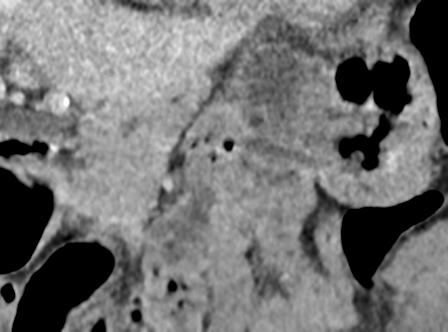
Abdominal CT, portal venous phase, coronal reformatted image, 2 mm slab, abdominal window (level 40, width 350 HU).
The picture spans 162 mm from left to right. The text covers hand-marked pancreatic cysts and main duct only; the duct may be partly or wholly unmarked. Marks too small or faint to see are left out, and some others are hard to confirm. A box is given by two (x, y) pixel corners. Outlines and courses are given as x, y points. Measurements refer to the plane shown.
The main pancreatic duct meets this plane in two places, about 3 mm in caliber. First duct segment at (130, 126). Second duct segment at (175, 99).